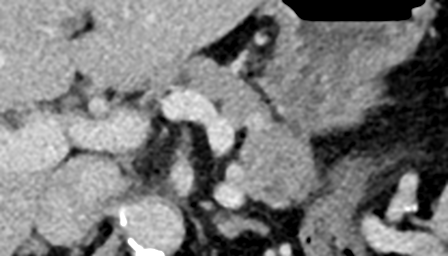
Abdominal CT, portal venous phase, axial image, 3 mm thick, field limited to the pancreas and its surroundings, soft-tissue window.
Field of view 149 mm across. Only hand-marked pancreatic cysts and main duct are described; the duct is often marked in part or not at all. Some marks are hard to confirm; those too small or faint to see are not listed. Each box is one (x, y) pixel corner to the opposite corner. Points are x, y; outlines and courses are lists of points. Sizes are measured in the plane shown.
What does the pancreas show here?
Pancreatic cyst, about 5 mm in this plane. Cyst: (269, 190).